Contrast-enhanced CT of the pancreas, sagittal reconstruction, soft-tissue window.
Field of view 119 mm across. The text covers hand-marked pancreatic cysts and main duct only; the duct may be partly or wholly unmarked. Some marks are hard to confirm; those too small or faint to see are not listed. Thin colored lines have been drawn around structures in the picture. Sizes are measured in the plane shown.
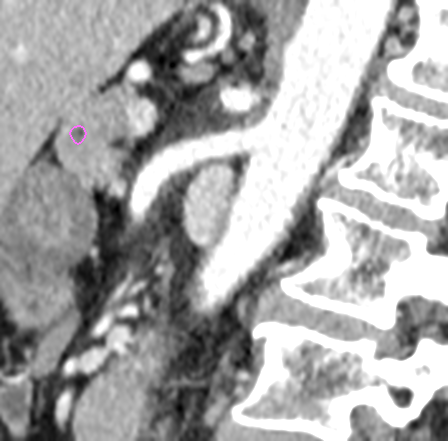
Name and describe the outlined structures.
The structure outlined in pink is the main pancreatic duct. No pancreatic cyst is seen on this plane. The main pancreatic duct is cut across, about 3 mm wide.